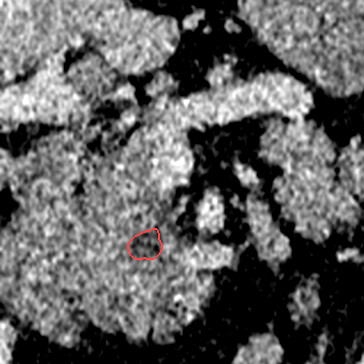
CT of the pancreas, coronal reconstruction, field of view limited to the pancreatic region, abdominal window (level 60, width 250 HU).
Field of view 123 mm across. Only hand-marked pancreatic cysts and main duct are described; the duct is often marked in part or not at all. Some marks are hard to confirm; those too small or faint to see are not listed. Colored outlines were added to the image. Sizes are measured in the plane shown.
- Outlines: The red outline marks a pancreatic cyst.
- Cysts: This plane shows a cystic lesion in the pancreas, about 12 x 10 mm.
- Measurements: It measures about 10 HU, against about 55 HU in the tissue around it.
- Impression: Pancreatic cystic lesion.